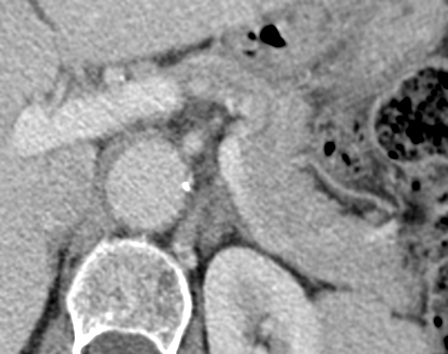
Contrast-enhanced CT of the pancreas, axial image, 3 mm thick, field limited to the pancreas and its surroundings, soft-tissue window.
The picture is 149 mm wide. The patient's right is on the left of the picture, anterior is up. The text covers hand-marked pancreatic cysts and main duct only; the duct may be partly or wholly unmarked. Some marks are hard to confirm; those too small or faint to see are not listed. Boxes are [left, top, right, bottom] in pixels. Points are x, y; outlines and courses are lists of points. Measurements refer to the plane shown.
FINDINGS: No pancreatic cyst is seen on this slice. The main pancreatic duct is cut across, about 3 mm wide. Main duct at (266, 128).
Conclusion: Main pancreatic duct up to about 3 mm in this view.